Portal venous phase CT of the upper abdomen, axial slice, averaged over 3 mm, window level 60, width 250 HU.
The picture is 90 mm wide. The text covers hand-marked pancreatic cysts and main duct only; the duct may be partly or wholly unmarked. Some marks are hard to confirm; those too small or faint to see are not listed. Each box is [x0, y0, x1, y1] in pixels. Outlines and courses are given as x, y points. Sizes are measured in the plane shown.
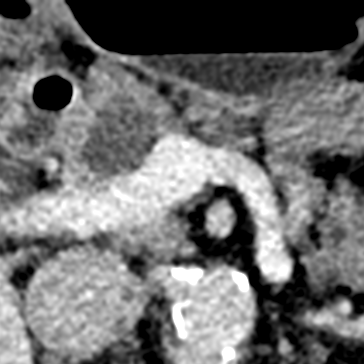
Findings: There is a pancreatic cyst, measuring about 22 x 17 mm on this slice. Its attenuation is about 30 HU; the surrounding tissue measures about 85 HU. The edge of the cyst runs through 124,93 129,94 139,107 155,115 158,139 138,167 100,179 83,162 81,146 95,120 97,111 107,106 114,96.
Conclusion: Pancreatic cyst.